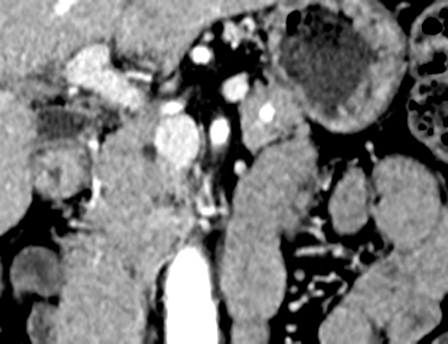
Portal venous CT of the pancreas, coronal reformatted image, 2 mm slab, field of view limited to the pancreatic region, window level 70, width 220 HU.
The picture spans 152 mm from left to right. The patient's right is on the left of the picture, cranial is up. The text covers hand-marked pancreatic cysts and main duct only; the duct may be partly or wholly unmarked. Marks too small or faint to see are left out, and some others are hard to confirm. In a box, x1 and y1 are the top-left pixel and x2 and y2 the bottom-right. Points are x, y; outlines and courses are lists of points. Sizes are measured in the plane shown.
No pancreatic cyst is seen on this plane. The main pancreatic duct is cut across, about 4 mm wide. Main duct at (149, 151).